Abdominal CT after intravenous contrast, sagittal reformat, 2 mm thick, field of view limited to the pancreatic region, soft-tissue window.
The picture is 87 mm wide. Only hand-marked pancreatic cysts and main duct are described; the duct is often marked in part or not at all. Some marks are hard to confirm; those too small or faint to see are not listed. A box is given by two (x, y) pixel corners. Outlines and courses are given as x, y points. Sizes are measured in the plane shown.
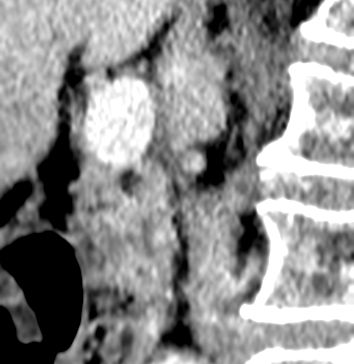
This plane shows a cyst in the pancreas, about 7 x 5 mm. Cyst at (119, 169)-(140, 196).